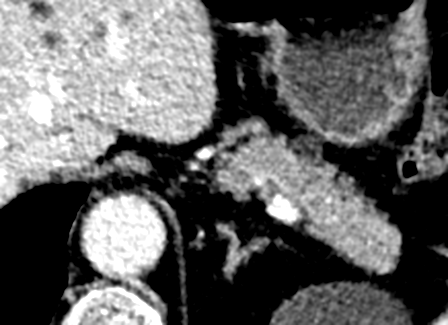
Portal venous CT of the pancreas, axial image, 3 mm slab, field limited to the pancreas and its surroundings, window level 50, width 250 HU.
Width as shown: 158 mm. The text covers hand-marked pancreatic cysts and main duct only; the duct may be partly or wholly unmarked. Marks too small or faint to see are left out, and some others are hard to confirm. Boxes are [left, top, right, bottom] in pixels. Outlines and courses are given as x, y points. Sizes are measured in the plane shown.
{"cysts": "Pancreatic cystic lesion, about 11 x 9 mm in this plane.", "measurements": "It measures about -5 HU.", "position": "Position of the cyst: [292, 135, 321, 159].", "impression": "Cystic lesion in the pancreas."}